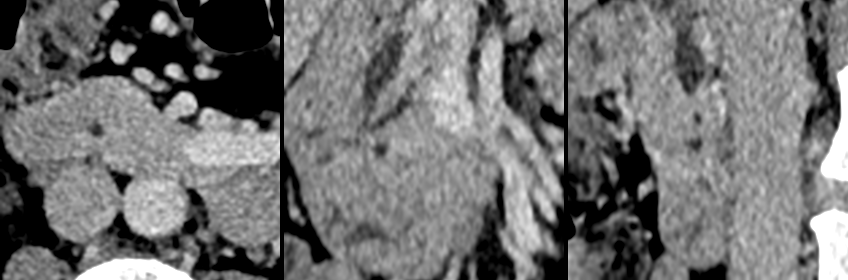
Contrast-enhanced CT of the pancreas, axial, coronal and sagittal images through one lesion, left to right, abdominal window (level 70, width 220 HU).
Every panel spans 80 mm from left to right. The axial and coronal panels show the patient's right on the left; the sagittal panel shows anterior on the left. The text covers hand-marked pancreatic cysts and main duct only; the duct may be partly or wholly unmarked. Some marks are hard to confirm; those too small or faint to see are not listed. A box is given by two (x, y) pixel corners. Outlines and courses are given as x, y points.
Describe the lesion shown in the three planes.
The three planes cross in a pancreatic cystic lesion. Here it spans about 4 mm from side to side, 5 mm from front to back and 5 mm from top to bottom. The main pancreatic duct is visible on the coronal and sagittal panels, about 3 mm in caliber. The lesion lies about 3 mm from the main pancreatic duct. Position of the cyst on the axial panel: (95, 129). Position of the cyst on the coronal panel: (372, 141)-(386, 157). Cyst on the sagittal panel: (695, 144).